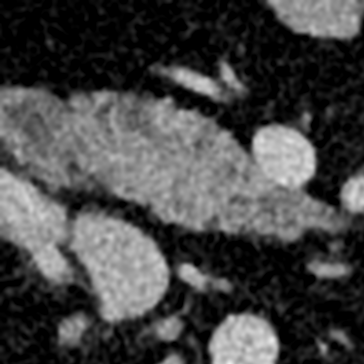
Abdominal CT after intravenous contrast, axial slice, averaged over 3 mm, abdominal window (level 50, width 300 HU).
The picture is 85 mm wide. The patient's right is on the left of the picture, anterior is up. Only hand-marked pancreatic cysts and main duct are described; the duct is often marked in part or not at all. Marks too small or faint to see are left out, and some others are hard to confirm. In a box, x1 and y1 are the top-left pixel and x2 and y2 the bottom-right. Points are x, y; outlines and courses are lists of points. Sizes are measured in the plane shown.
Description: There is a pancreatic cystic lesion, measuring about 8 by 5 mm on this slice. The edge of the cyst runs through 129,108 137,109 148,117 151,127 151,133 148,136 129,130 124,126 122,116.
IMPRESSION: Pancreatic cystic lesion.